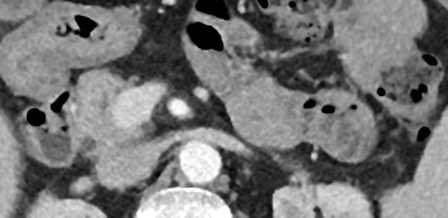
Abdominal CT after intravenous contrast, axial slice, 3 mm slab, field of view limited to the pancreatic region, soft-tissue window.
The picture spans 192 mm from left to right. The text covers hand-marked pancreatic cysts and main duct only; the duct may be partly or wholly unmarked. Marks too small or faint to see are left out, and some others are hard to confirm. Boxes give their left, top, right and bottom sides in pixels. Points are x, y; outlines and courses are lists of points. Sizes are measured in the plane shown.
No pancreatic cyst is seen on this slice. The main pancreatic duct is cut across, about 3 mm wide. Main duct: (104, 103).